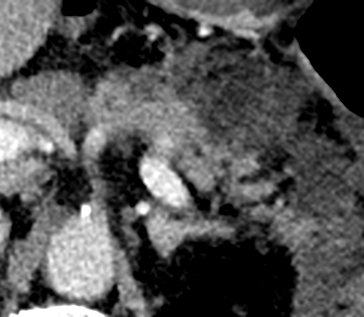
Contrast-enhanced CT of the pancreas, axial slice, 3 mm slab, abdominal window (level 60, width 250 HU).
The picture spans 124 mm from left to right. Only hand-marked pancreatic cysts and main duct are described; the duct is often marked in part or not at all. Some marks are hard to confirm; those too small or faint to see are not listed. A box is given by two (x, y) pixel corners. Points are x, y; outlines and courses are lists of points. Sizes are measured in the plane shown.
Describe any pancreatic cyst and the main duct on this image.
A cystic lesion is seen in the pancreas; it measures about 9 x 4 mm here. The main pancreatic duct is cut across, about 4 mm in diameter. Cyst: (126, 74)-(146, 94). Main duct: (197, 151).